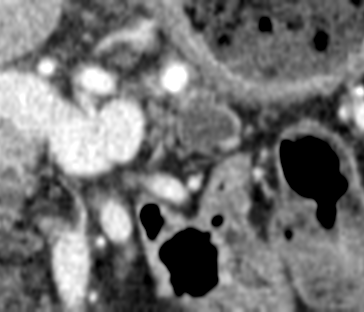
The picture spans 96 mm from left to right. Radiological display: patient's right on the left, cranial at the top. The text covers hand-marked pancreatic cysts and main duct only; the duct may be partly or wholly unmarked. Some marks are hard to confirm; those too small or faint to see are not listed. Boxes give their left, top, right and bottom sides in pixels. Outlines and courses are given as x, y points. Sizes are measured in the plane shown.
CT of the pancreas, coronal reformat, 2 mm slab, window level 40, width 350 HU.
{"cysts": "Pancreatic cystic lesion, about 14 x 10 mm in this plane.", "measurements": "Its attenuation is about 5 HU.", "position": "The edge of the cyst runs through (205, 107) (216, 109) (228, 117) (233, 124) (233, 131) (225, 139) (215, 144) (197, 146) (180, 135) (180, 131) (184, 115) (188, 110).", "impression": "14 mm cystic lesion in the pancreas."}